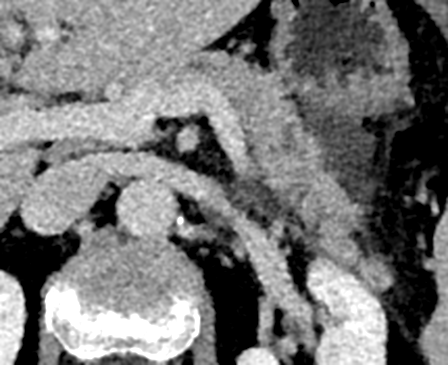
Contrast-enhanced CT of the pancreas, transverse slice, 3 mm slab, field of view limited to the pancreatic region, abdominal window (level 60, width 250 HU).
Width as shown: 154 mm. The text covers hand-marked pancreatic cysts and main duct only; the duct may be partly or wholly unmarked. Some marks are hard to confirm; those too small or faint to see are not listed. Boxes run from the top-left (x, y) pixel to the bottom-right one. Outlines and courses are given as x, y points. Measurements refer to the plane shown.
No pancreatic cyst is seen on this slice. The main duct is cut in two separate segments on this slice, about 4 mm wide. Position of the first duct segment: (191, 65). Second duct segment: (288, 139).